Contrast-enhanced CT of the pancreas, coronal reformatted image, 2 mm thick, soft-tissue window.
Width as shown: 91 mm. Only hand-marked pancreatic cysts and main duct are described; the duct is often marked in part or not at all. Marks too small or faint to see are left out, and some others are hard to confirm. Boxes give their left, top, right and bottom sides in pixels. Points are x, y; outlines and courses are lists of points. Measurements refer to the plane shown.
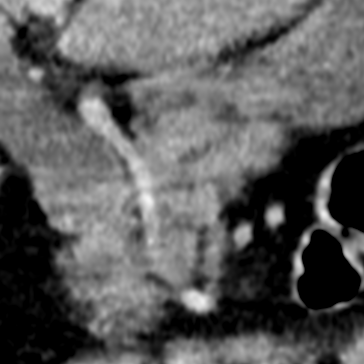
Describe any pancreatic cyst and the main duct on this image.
This plane shows two cysts in the pancreas. From left to right on the picture: The first is about 8 x 4 mm. The second measures about 6 x 5 mm. Position of the first cyst: left=180, top=145, right=206, bottom=163. Position of the second cyst: left=218, top=102, right=238, bottom=122.